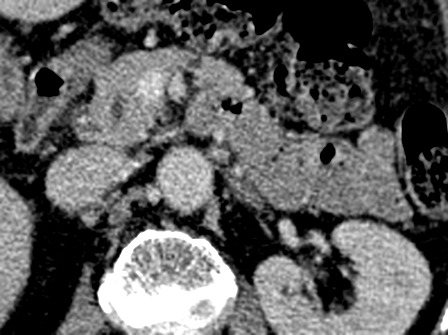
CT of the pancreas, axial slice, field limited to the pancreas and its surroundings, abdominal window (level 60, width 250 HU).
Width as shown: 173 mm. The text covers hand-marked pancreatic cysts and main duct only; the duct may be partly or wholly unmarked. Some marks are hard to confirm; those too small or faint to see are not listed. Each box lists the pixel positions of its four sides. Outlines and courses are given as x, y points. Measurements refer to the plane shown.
This slice shows a cystic lesion in the pancreas, about 6 by 5 mm. The main duct can be followed for about 9 mm on this slice, about 3 mm wide. Cyst at left=188, top=55, right=201, bottom=67. The main duct runs through (116, 114) (118, 99).